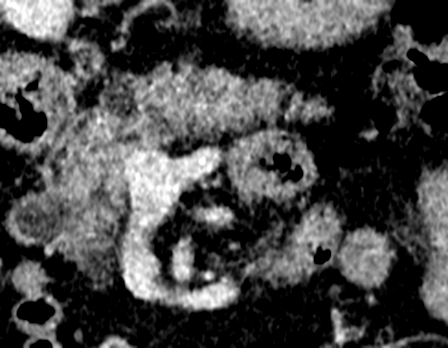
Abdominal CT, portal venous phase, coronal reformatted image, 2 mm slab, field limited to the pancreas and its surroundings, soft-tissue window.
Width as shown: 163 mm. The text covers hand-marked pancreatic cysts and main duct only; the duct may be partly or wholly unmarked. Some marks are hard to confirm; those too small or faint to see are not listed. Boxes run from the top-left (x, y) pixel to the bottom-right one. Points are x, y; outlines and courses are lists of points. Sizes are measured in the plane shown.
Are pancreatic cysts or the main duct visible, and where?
There are five pancreatic cystic lesions in view. They are listed from left to right, the upper first where one lies above another. The first measures about 21 x 13 mm. The second measures about 11 x 10 mm. The third measures about 9 x 7 mm. The fourth is about 1.7 x 1.2 cm. The fifth is about 8 by 4 mm. The first measures about 5 HU, against about 50 HU in the tissue around it. The fourth measures about 5 HU. First cyst: (16, 200) to (72, 242). Second cyst at (88, 184) to (116, 210). Third cyst: (86, 252) to (107, 272). Fourth cyst: (104, 73) to (138, 119). Fifth cyst: (180, 52) to (199, 62).